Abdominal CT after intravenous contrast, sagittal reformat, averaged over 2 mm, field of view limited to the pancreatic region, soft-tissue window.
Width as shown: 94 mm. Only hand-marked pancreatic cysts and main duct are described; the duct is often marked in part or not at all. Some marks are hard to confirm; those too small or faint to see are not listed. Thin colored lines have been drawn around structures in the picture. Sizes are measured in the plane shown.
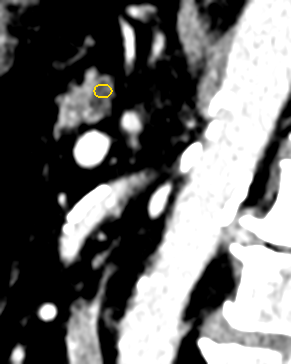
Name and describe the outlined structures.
The yellow outline marks a pancreatic cyst. Pancreatic cystic lesion, about 5 mm in this plane.